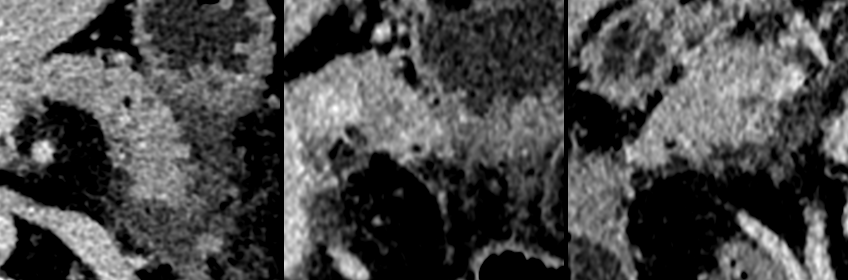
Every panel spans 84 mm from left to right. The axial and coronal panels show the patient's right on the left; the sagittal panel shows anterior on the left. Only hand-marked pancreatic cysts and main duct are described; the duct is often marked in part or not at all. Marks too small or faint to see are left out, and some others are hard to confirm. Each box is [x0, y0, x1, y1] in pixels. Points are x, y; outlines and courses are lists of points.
Portal venous CT of the pancreas, axial, coronal and sagittal images through one lesion, left to right, abdominal window (level 70, width 220 HU).
Description: The three planes cross in a pancreatic cystic lesion. Here it spans about 3 mm from side to side, 4 mm from front to back and 4 mm from top to bottom. The main pancreatic duct is visible on the axial and coronal panels, about 3 mm wide. At its closest the lesion is about 10 mm from the main duct. Position of the cyst on the axial panel: (127, 101). Cyst on the coronal panel at (416, 147). Cyst on the sagittal panel at (669, 144).
Impression: 4 mm cystic lesion in the pancreas.